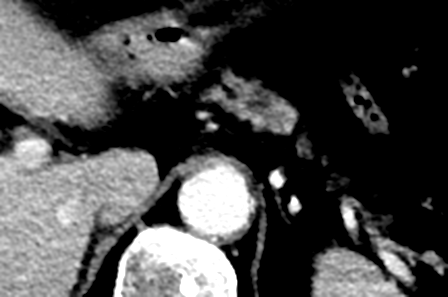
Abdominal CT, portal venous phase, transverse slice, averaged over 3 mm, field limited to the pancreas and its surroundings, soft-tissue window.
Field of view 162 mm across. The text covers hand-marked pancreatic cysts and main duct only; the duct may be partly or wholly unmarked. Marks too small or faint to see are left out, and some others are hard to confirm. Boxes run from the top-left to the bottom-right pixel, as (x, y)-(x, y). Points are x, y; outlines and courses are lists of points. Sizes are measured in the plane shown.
This slice shows a cystic lesion in the pancreas, about 8 by 6 mm. The edge of the cyst runs through (258, 96) (265, 98) (268, 101) (268, 106) (265, 112) (253, 113) (247, 108) (246, 102) (247, 100).